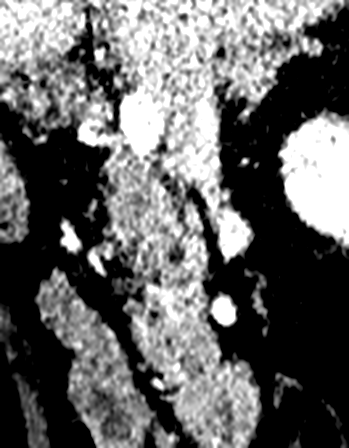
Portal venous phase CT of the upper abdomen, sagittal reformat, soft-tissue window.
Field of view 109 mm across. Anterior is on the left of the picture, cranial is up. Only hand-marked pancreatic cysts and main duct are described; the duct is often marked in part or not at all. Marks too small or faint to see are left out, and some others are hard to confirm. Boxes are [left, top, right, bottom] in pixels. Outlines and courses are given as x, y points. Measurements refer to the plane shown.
Findings: A cystic lesion is seen in the pancreas; it measures about 5 mm here. Position of the cyst: [169, 249, 184, 259].
Conclusion: Cystic lesion in the pancreas.